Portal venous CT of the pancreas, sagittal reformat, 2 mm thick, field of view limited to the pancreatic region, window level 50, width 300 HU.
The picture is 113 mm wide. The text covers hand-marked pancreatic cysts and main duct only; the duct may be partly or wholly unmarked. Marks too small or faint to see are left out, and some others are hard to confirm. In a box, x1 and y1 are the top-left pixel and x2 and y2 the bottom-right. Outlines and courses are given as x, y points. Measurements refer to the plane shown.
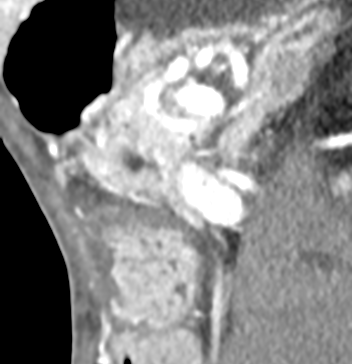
Description: A cystic lesion is seen in the pancreas; it measures about 8 by 6 mm here. Cyst: x1=123 y1=152 x2=145 y2=171.
Summary: Cystic lesion in the pancreas.